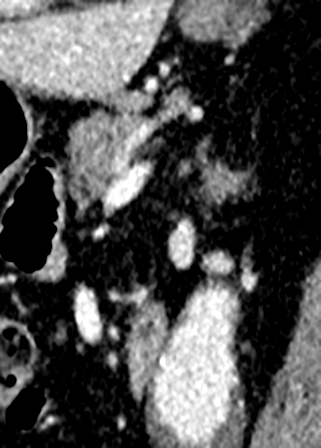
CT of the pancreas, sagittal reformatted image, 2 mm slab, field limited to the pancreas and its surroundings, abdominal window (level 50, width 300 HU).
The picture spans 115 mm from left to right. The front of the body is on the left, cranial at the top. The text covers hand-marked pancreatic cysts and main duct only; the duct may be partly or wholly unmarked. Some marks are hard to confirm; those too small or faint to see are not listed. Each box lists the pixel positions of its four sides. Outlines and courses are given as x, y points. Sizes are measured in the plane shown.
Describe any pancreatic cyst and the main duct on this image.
No pancreatic cyst is seen on this plane. The main duct crosses this plane, about 3 mm in caliber. Position of the main duct: (106, 137).